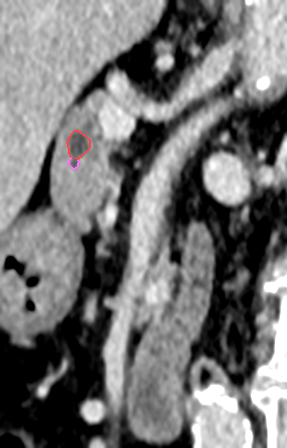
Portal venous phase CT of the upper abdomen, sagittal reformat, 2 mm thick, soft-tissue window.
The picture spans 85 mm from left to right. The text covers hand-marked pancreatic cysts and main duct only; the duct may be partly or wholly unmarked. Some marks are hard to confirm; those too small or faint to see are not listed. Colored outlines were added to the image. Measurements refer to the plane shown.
FINDINGS: The red outline marks a pancreatic cyst. The pink outline marks the main pancreatic duct. This plane shows a cystic lesion in the pancreas, about 8 by 6 mm. It comes within 1 mm of the main duct here. The main pancreatic duct is cut across, about 2 mm in diameter.
Impression: 8 mm cystic lesion in the pancreas. Main duct up to about 2 mm wide where seen.